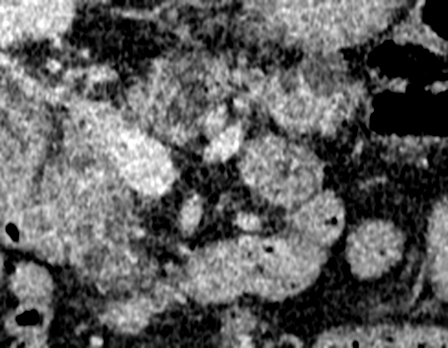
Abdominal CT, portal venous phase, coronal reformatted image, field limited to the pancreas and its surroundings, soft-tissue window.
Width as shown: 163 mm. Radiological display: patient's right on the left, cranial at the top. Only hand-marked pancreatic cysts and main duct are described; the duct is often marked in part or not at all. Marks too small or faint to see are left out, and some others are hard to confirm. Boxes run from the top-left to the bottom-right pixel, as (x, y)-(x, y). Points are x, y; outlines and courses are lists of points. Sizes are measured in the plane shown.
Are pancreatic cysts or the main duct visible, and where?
This plane shows seven cystic areas. They are listed from left to right, the upper first where one lies above another. The first measures about 7 x 5 mm. The second measures about 7 x 5 mm. The third is about 11 by 8 mm. The fourth is about 12 x 7 mm. The fifth measures about 27 x 18 mm. The sixth measures about 9 x 8 mm. The seventh is about 22 x 15 mm. The sixth and seventh belong to a single lesion that the plane cuts more than once. The second, third and fourth are parts of one lesion that join on other planes. The sixth and seventh are under 3 mm apart and together measure about 31 x 17 mm. The attenuation of the third is about 10 HU; the surrounding tissue measures about 60 HU. The fourth measures about 35 HU. The fifth measures about 0 HU. First area: (73, 154)-(88, 169). Second area at (75, 224)-(92, 235). The edge of the third area runs through (92, 246) (102, 246) (106, 247) (108, 250) (108, 258) (98, 270) (87, 268) (84, 264) (84, 257). The edge of the fourth area runs through (115, 196) (119, 199) (125, 210) (125, 218) (121, 223) (110, 226) (106, 222) (106, 214) (112, 209) (113, 199). The edge of the fifth area runs through (187, 38) (192, 39) (209, 52) (206, 64) (211, 70) (209, 73) (201, 74) (199, 77) (208, 89) (206, 92) (200, 93) (197, 96) (200, 101) (204, 102) (205, 105) (203, 108) (195, 108) (192, 106) (180, 91) (183, 81) (172, 77) (169, 72) (163, 69) (166, 52). The edge of the sixth area runs through (281, 73) (289, 73) (295, 75) (298, 83) (295, 92) (285, 94) (278, 90) (277, 76). Outline of the seventh area: (317, 51) (332, 55) (344, 61) (345, 68) (350, 77) (356, 80) (360, 86) (349, 87) (342, 90) (334, 90) (327, 95) (319, 94) (310, 90) (303, 77) (303, 70) (312, 59) (314, 53).